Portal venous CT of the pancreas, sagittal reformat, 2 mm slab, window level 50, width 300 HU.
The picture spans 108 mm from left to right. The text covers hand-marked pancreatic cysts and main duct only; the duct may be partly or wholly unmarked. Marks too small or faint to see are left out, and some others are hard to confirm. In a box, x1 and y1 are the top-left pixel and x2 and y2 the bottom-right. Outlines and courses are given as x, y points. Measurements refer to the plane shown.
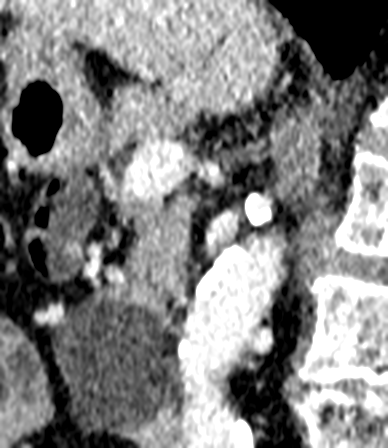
Findings: This plane shows a cystic lesion in the pancreas, about 42 x 39 mm. Its attenuation is about 5 HU. Cyst at x1=51 y1=299 x2=183 y2=436.
Conclusion: Cystic lesion in the pancreas.